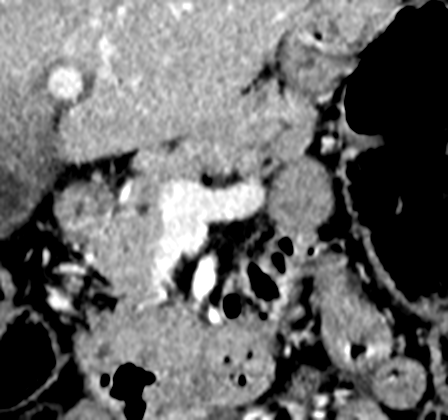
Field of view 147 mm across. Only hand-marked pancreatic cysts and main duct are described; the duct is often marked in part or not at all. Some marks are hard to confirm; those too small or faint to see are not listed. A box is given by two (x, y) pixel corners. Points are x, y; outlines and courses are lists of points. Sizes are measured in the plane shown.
CT of the pancreas, coronal reconstruction, 2 mm thick, abdominal window (level 70, width 220 HU).
On this image: The main duct is cut in two separate segments on this plane, about 2 mm in diameter. First duct segment at (143, 208). Second duct segment at (284, 125).
IMPRESSION: Main pancreatic duct up to about 2 mm in this view.